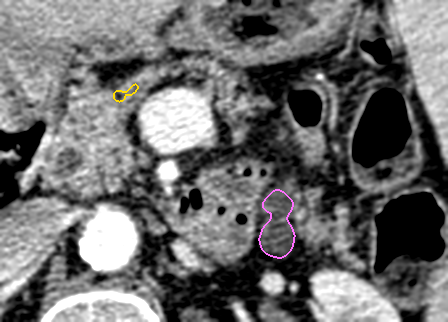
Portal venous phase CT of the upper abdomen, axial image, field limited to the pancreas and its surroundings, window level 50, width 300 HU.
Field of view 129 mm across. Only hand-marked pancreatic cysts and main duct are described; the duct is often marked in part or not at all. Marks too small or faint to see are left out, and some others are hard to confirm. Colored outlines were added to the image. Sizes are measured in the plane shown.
The structure outlined in pink is a cystic lesion of the pancreas. The structure outlined in yellow is the main pancreatic duct. There is a pancreatic cystic lesion, measuring about 19 x 10 mm on this slice. It measures about 5 HU. The main pancreatic duct is cut across, about 2 mm in caliber.